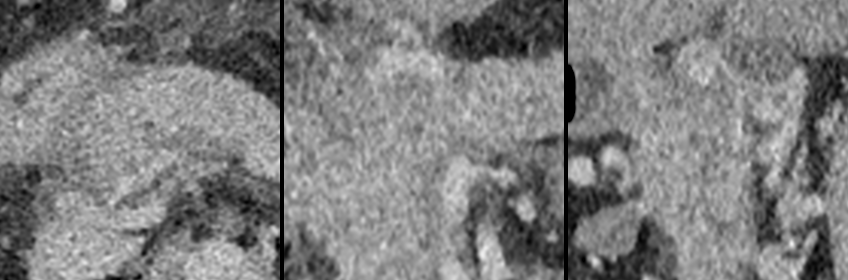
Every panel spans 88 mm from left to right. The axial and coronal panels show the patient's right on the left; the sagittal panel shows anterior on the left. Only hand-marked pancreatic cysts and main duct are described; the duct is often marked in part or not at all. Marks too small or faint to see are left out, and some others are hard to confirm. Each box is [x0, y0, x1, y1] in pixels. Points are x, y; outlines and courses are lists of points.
Contrast-enhanced CT of the pancreas, three planes through a lesion (from the left: axial, coronal, sagittal), abdominal window (level 40, width 350 HU).
FINDINGS: The three planes cross in a pancreatic cyst. Here it spans about 3 mm from side to side, 3 mm from front to back and 4 mm from top to bottom. One further cyst is also in view. The main duct can be seen on the coronal panel, about 2 mm in caliber. Cyst on the axial panel at (148, 125). Cyst on the coronal panel: (417, 128). Position of the cyst on the sagittal panel: (693, 138).
IMPRESSION: Pancreatic cyst, up to 4 mm.